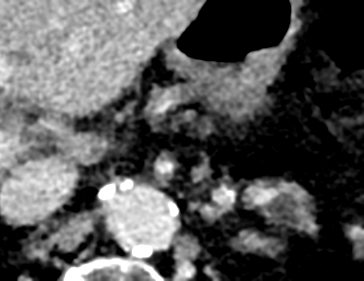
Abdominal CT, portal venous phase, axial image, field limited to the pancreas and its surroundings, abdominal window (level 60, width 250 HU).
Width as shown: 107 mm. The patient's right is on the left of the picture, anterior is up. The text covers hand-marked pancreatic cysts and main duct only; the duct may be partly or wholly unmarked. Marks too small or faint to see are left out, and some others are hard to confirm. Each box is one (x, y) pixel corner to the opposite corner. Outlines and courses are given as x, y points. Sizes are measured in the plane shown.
FINDINGS: This slice shows a cyst in the pancreas, about 12 by 9 mm. Its attenuation is about 10 HU. Outline of the cyst: 281,193 291,195 297,203 294,213 295,220 285,234 271,231 267,221 269,216 267,206 275,196.
Conclusion: Cyst in the pancreas.